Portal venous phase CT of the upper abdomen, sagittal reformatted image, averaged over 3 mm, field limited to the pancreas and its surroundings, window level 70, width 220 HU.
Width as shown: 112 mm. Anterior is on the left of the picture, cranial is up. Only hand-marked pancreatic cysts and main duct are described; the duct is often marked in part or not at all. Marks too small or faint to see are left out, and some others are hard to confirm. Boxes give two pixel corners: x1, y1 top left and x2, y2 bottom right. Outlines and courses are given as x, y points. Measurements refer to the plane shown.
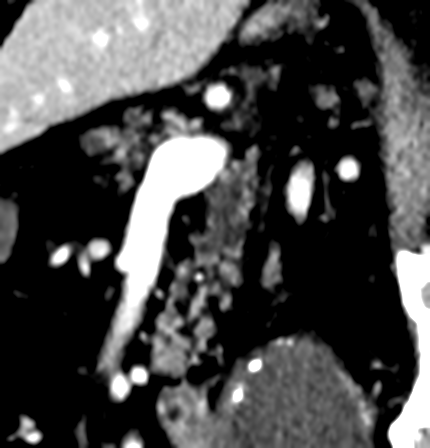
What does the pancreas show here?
A cyst is seen in the pancreas; it measures about 20 x 11 mm here. It measures about 20 HU. Outline of the cyst: 237,178 241,181 240,193 242,200 237,208 237,212 244,219 244,231 238,240 235,250 218,250 208,235 209,220 207,211 215,190 228,186.